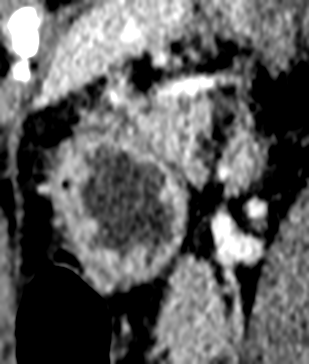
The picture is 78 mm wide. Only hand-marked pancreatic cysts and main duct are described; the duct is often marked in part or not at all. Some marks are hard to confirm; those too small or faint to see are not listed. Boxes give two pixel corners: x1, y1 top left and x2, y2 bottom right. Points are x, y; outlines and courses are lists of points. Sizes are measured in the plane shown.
CT of the pancreas, sagittal reformatted image, 2 mm thick, field limited to the pancreas and its surroundings, abdominal window (level 70, width 220 HU).
FINDINGS: A cyst is seen in the pancreas; it measures about 8 x 6 mm here. Cyst at x1=194 y1=134 x2=215 y2=160.
IMPRESSION: Cyst in the pancreas.